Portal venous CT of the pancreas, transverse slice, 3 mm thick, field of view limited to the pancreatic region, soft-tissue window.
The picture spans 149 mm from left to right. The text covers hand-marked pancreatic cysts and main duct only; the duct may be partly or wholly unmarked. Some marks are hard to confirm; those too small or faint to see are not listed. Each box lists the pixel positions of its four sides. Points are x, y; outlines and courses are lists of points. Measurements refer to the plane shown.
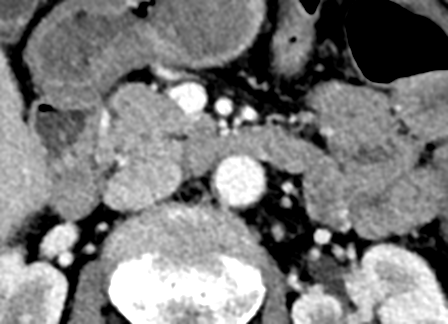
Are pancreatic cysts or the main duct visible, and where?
The main pancreatic duct is cut across, about 2 mm wide. Position of the main duct: (144, 136).